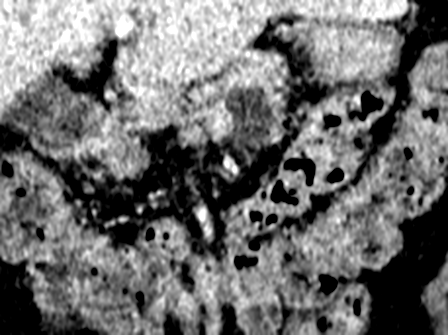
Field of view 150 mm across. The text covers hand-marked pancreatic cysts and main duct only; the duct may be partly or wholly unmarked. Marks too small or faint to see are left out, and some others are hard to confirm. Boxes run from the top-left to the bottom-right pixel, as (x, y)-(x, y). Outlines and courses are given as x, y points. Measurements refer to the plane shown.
Abdominal CT, portal venous phase, coronal reformat, field limited to the pancreas and its surroundings, window level 60, width 250 HU.
- Cysts: Pancreatic cystic lesion, about 23 by 19 mm in this plane.
- Measurements: It measures about 15 HU.
- Main duct: The main pancreatic duct runs in this plane for about 15 mm, about 3 mm in diameter.
- Position: Cyst at (224, 85)-(274, 146). The main duct runs through (183, 110) (215, 99).
- Impression: Pancreatic cystic lesion, up to 23 mm. Main duct up to about 3 mm wide where seen.